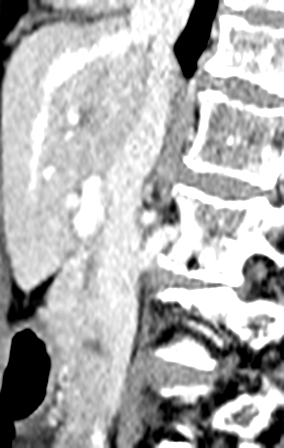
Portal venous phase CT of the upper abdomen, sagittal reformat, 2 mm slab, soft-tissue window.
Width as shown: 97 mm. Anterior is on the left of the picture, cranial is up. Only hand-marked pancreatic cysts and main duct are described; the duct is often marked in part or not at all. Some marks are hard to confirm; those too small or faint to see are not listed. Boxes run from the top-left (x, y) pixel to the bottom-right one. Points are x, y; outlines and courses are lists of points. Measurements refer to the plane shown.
{"cysts": "No pancreatic cyst is seen on this plane.", "main duct": "The main duct crosses this plane, about 3 mm wide.", "position": "Main duct at (94, 343).", "impression": "Main duct up to about 3 mm wide where seen."}